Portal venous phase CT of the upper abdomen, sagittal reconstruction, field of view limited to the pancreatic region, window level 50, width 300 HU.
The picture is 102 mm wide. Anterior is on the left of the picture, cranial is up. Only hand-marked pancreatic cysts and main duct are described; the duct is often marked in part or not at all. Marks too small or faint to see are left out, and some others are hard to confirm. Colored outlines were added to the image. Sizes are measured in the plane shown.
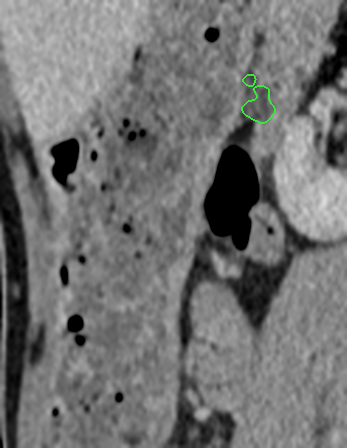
FINDINGS: The structure outlined in green is a cystic lesion of the pancreas. A single pancreatic lesion appears as two separate cystic areas that join on other planes. From left to right on the picture: The first measures about 3 mm. The second is about 10 by 9 mm.
Summary: Pancreatic cyst.